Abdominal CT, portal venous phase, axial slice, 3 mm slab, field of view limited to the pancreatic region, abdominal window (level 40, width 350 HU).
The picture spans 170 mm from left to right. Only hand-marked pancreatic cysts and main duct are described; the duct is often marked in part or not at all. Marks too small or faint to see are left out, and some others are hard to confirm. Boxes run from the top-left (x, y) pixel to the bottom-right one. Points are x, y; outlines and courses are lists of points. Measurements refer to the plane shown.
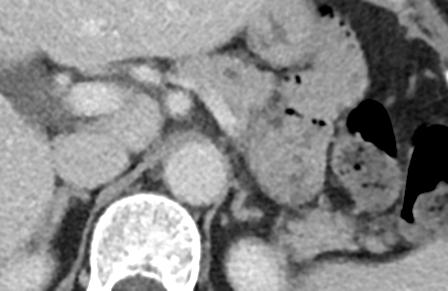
FINDINGS: This slice does not pass through a cyst. The main pancreatic duct is cut across, about 4 mm in diameter. Position of the main duct: (230, 73).
Conclusion: Main duct up to about 4 mm wide where seen.